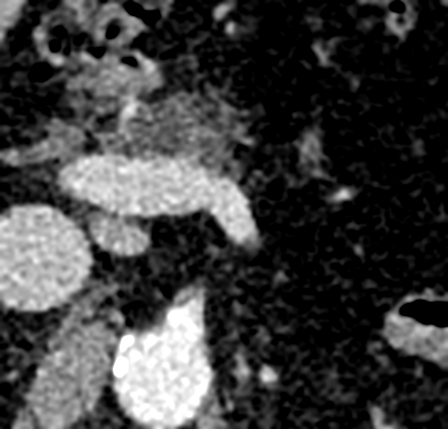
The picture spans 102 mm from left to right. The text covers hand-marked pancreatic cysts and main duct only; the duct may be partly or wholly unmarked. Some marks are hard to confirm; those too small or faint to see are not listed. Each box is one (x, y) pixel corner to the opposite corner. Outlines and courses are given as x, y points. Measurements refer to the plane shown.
Portal venous phase CT of the upper abdomen, axial image, field of view limited to the pancreatic region, abdominal window (level 50, width 300 HU).
Findings: There is a pancreatic cystic lesion, measuring about 14 by 11 mm on this slice. Its attenuation is about 10 HU; the surrounding tissue measures about 45 HU. The edge of the cyst runs through 160,106 172,109 185,125 188,134 184,146 167,154 150,152 142,148 131,130 131,122 140,110.
Summary: Pancreatic cystic lesion.